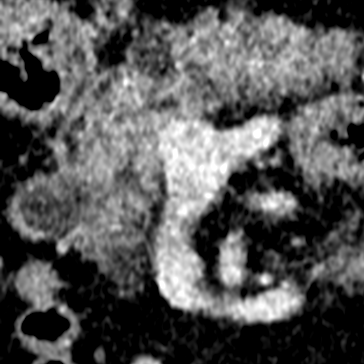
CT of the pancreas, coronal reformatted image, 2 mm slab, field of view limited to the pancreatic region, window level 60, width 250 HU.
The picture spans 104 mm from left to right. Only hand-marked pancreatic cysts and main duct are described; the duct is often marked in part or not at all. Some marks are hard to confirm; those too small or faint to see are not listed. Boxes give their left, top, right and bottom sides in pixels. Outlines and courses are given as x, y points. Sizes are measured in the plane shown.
- Cysts: Five pancreatic cysts are seen on this plane. They are listed from left to right, the upper first where one lies above another. The first is about 21 x 13 mm. The second measures about 11 x 10 mm. The third is about 9 by 7 mm. The fourth measures about 17 x 12 mm. The fifth measures about 8 x 3 mm. The picture's edge cuts through the fifth.
- Measurements: The first measures about 5 HU, against about 50 HU in the tissue around it. The fourth measures about 5 HU.
- Position: Outline of the first cyst: (71, 183) (75, 183) (92, 198) (87, 207) (89, 219) (81, 221) (70, 228) (61, 237) (52, 231) (44, 231) (27, 224) (20, 206) (21, 197) (25, 192) (31, 191) (37, 186) (43, 186) (50, 193) (59, 196). The edge of the second cyst runs through (129, 162) (132, 163) (142, 184) (147, 187) (147, 195) (138, 196) (122, 188) (117, 192) (112, 191) (115, 187) (115, 175). The edge of the third cyst runs through (115, 250) (119, 250) (125, 256) (131, 255) (133, 257) (136, 268) (135, 272) (121, 274) (110, 269) (110, 263). The edge of the fourth cyst runs through (154, 21) (157, 21) (161, 27) (168, 32) (172, 42) (171, 53) (175, 62) (174, 72) (160, 80) (141, 74) (133, 64) (132, 48) (135, 38). Position of the fifth cyst: left=228, top=0, right=253, bottom=8.
- Impression: Five cystic lesions of the pancreas on this image.